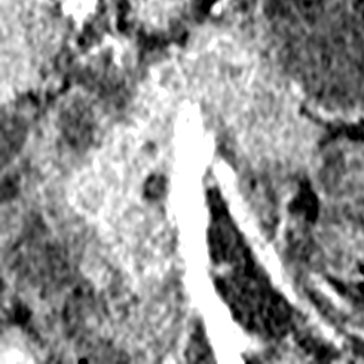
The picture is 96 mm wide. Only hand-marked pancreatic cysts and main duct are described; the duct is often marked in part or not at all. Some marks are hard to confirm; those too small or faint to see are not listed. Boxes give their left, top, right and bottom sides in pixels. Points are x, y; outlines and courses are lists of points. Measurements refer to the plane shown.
Contrast-enhanced CT of the pancreas, coronal reformatted image, 2 mm thick, field limited to the pancreas and its surroundings, soft-tissue window.
Findings: This plane shows a cyst in the pancreas, about 9 by 6 mm. Its attenuation is about 0 HU; the surrounding tissue measures about 135 HU. The main duct crosses this plane, about 3 mm wide. Cyst: left=143, top=172, right=166, bottom=205. Position of the main duct: (233, 72).
Conclusion: 9 mm cyst in the pancreas. Main duct up to about 3 mm wide where seen.